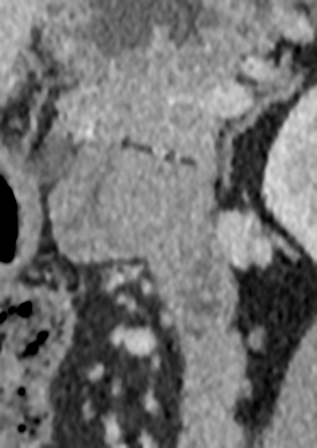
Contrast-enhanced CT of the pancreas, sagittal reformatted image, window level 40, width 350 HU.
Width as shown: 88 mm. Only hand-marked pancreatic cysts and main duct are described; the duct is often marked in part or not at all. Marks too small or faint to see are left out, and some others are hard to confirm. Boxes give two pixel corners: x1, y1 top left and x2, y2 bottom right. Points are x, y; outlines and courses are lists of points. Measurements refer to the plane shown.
A cystic lesion is seen in the pancreas; it measures about 15 x 10 mm here. It measures about 15 HU. Cyst: x1=35 y1=135 x2=77 y2=182.